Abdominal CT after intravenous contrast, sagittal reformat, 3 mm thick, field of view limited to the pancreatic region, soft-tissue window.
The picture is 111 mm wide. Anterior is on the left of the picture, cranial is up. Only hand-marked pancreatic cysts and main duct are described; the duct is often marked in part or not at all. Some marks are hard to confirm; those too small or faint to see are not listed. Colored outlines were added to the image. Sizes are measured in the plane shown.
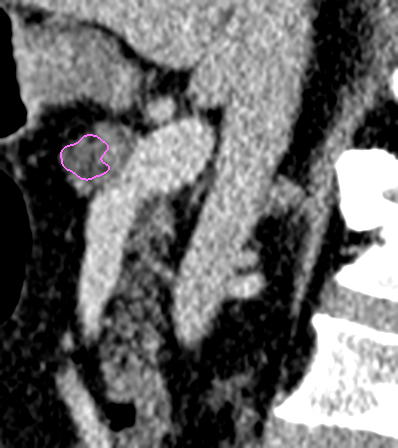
FINDINGS: The structure outlined in pink is a cystic lesion of the pancreas. There is a pancreatic cystic lesion, measuring about 14 x 12 mm on this plane. It measures about 15 HU.
Impression: Pancreatic cystic lesion.